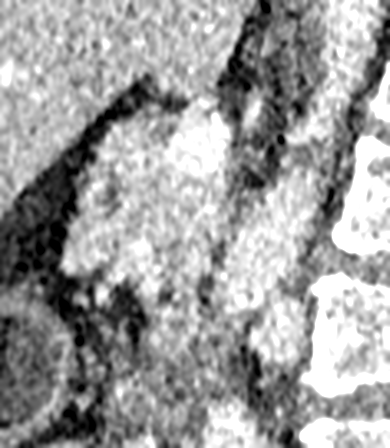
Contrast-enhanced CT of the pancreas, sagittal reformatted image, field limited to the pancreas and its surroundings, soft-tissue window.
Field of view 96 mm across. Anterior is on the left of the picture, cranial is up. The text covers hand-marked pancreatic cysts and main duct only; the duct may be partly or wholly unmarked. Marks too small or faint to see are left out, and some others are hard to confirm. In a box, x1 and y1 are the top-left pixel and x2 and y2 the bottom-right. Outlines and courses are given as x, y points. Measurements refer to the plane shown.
FINDINGS: The main pancreatic duct is cut across, about 3 mm in diameter. Main duct at (111, 193).
Summary: Main duct up to about 3 mm wide where seen.